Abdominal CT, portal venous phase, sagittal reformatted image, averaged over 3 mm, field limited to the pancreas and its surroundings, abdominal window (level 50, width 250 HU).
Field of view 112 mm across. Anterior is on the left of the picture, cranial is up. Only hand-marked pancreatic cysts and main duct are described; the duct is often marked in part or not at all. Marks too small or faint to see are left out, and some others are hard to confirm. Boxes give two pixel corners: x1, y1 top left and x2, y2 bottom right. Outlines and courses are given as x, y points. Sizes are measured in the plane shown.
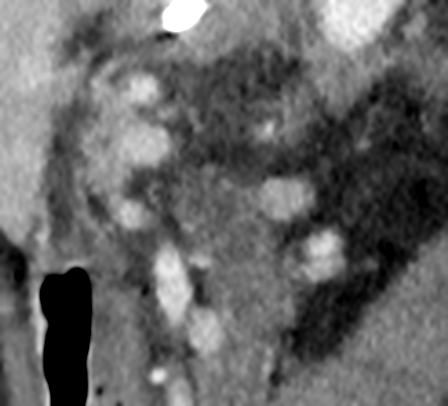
On this image: This plane does not pass through a cyst. The main duct crosses this plane, about 2 mm in caliber. Main duct: (105, 142).
IMPRESSION: Main pancreatic duct up to about 2 mm in this view.